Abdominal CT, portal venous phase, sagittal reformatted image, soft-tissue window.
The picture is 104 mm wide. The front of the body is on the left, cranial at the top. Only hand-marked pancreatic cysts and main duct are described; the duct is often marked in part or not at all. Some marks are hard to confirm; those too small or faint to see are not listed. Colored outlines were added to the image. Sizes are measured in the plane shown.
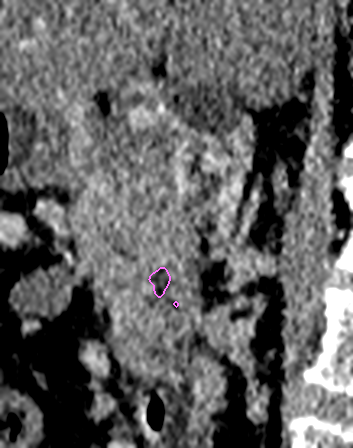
Findings: The pink outline marks a pancreatic cyst. Pancreatic cyst, about 8 by 5 mm in this plane.
IMPRESSION: Cyst in the pancreas.